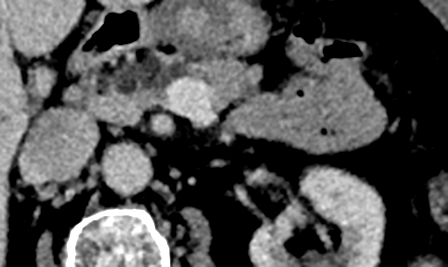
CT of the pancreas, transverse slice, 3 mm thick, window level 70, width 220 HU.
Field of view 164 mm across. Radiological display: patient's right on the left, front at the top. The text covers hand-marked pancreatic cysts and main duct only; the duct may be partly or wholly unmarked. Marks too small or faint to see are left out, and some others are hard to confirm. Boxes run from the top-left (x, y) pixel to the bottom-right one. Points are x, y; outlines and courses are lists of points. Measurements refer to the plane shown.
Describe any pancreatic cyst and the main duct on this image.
This slice shows a cystic lesion in the pancreas, about 26 x 14 mm. It measures about 20 HU. The edge of the cyst runs through 149,54 154,55 166,65 180,64 185,71 178,76 170,79 161,90 155,88 142,88 128,94 121,93 116,87 116,77 120,69 127,64 133,64 140,61.